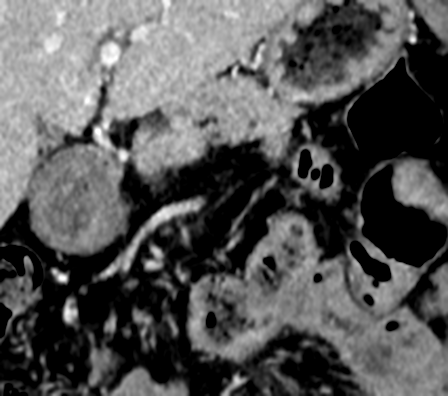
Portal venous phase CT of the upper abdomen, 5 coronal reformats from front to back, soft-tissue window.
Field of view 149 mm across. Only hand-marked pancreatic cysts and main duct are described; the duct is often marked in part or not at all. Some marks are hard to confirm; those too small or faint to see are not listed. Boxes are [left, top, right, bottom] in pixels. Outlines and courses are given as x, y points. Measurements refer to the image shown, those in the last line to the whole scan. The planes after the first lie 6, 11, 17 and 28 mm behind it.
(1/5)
A cyst is seen in the pancreas; it measures about 8 x 3 mm here. Cyst at [195, 114, 216, 128].
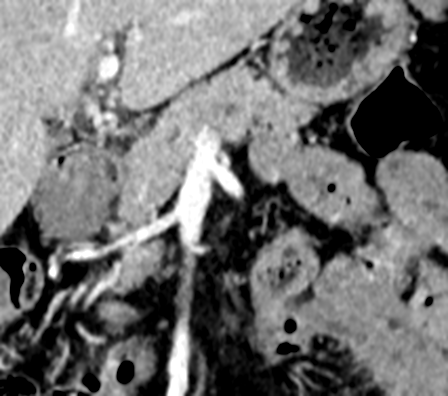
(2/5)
The main pancreatic duct is cut across, about 2 mm in diameter. Position of the main duct: (176, 134).
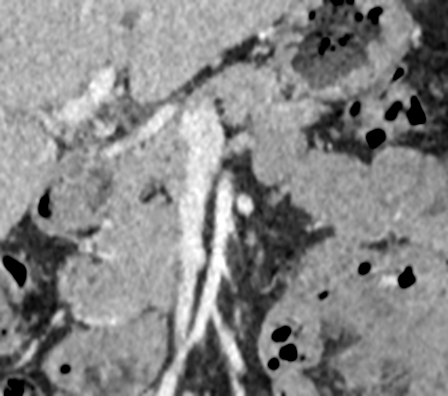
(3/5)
A cyst is seen in the pancreas; it measures about 11 by 7 mm here. The main pancreatic duct is cut across, about 3 mm wide. Outline of the cyst: 150,181 153,181 157,185 161,184 169,195 170,199 166,200 161,194 158,194 149,201 142,202 138,196 140,192 149,187. Position of the main duct: (166, 158).
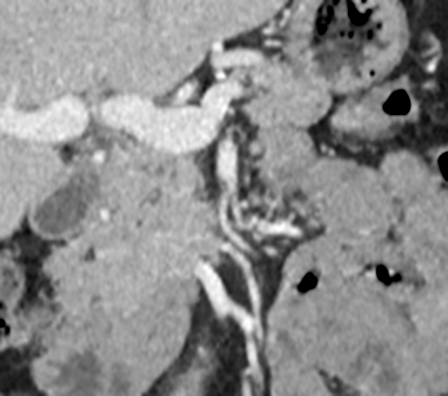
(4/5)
The main pancreatic duct is cut across, about 3 mm in diameter. Main duct at (159, 171).
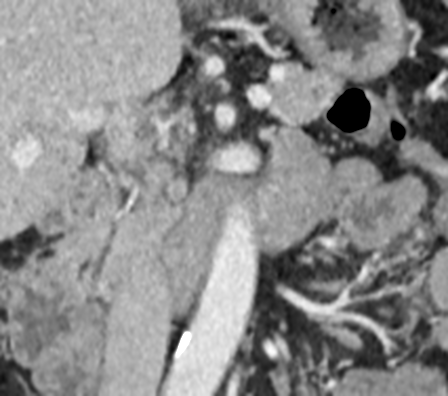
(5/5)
This plane does not pass through a cyst. The main duct crosses this plane, about 3 mm in caliber. Main duct: (314, 93).
Impression: Two cystic lesions of the pancreas, the largest 11 mm. The main duct measures up to about 4 mm.